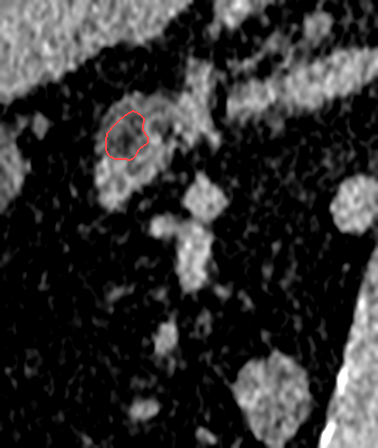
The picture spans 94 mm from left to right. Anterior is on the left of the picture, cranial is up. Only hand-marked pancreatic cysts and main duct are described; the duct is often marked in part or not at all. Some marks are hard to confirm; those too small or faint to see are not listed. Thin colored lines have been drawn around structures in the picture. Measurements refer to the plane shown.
Portal venous phase CT of the upper abdomen, sagittal reformat, field of view limited to the pancreatic region, window level 50, width 250 HU.
- Outlines: The red outline marks a pancreatic cyst.
- Cysts: Pancreatic cyst, about 13 x 9 mm in this plane.
- Measurements: Its attenuation is about -10 HU.
- Impression: Pancreatic cyst.